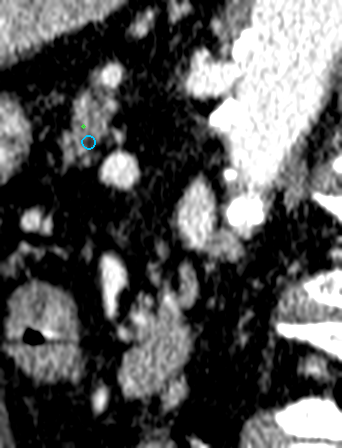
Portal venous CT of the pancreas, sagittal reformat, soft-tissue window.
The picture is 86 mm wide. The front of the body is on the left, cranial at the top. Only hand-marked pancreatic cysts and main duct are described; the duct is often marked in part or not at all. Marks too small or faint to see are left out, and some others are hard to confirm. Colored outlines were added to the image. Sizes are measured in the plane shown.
The structure outlined in blue is a cystic lesion of the pancreas. This plane shows a cyst in the pancreas, about 3 mm.